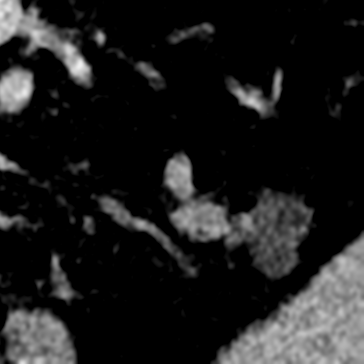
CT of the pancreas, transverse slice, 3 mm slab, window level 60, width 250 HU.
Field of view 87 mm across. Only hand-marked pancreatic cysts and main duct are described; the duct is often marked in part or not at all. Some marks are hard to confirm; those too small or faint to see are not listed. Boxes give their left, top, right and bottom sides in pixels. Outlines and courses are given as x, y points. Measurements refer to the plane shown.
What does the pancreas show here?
There is a pancreatic cyst, measuring about 19 by 11 mm on this slice. It measures about 0 HU. The edge of the cyst runs through (272, 195) (290, 198) (305, 216) (302, 227) (294, 231) (289, 239) (295, 250) (295, 257) (282, 272) (276, 275) (268, 274) (255, 258) (255, 242) (262, 229) (260, 214) (264, 200).